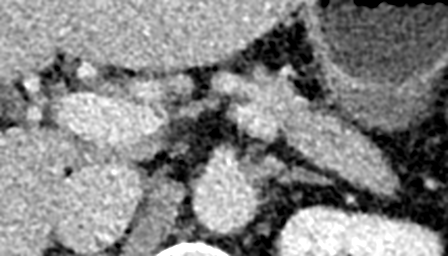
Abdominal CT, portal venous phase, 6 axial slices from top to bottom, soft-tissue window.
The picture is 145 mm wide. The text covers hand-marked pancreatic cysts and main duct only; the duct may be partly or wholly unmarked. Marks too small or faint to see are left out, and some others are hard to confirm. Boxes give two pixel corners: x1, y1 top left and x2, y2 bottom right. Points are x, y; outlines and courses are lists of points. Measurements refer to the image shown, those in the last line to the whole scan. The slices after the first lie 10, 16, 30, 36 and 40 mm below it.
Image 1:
No pancreatic cyst is seen on this slice. The main duct crosses this plane, about 2 mm in caliber. Position of the main duct: (331, 135).
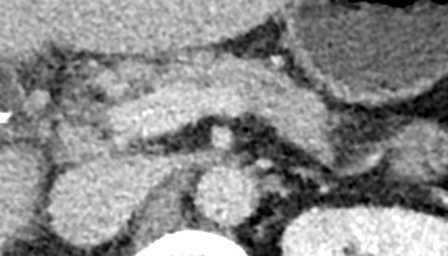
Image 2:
This slice does not pass through a cyst. The main pancreatic duct meets this plane in two places, about 2 mm wide. First duct segment: (264, 82). Second duct segment: (278, 90).
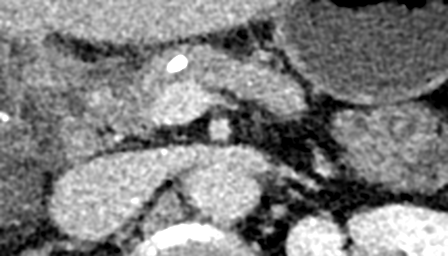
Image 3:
No pancreatic cyst is seen on this slice. A 6 mm stretch of the main pancreatic duct lies in the plane, about 2 mm wide. The main duct runs through 207,68 217,69.
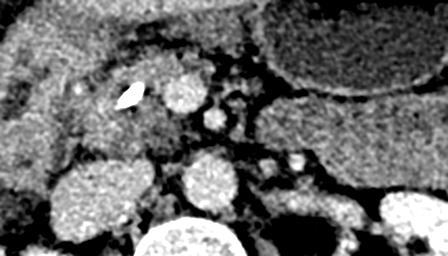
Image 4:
A single pancreatic lesion appears as two separate cystic areas that join on other planes. From left to right on the picture: The first is about 6 x 4 mm. The second measures about 4 mm. The second comes within 1 mm of the main duct here. The main pancreatic duct is cut across, about 4 mm wide. First part: x1=110 y1=140 x2=121 y2=156. Second part: (154, 131). Position of the main duct: (169, 142).
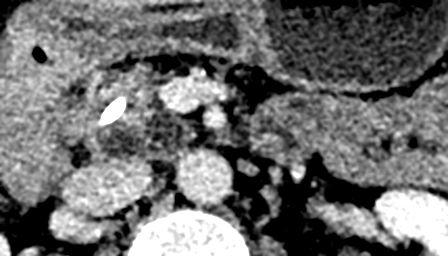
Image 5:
A single pancreatic lesion appears as two separate cystic areas that join on other planes. From left to right on the picture: The first measures about 17 by 10 mm. The second measures about 12 mm. The first and second lie within 3 mm of each other; together they span about 27 x 13 mm. The first measures about 15 HU. The first comes within 1 mm of the main duct here. The second measures about 15 HU, against about 65 HU in the tissue around it. The second lies less than 1 mm from the main pancreatic duct on this image. The main duct can be followed for about 13 mm on this slice, about 4 mm in diameter. First part at x1=102 y1=128 x2=152 y2=158. Position of the second part: x1=146 y1=112 x2=182 y2=149. Course of the main duct: 150,142 180,143.
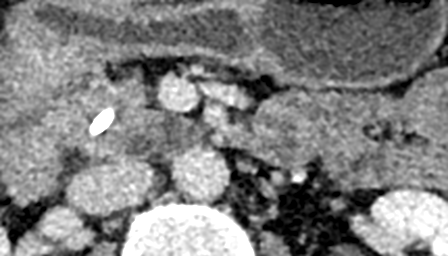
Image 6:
One pancreatic cyst appears as two separate parts on this slice. From left to right on the picture: The first measures about 9 by 6 mm. The second is about 9 by 4 mm. The first lies less than 1 mm from the main pancreatic duct on this image. The second lies less than 1 mm from the main pancreatic duct on this image. The main duct can be followed for about 11 mm on this slice, about 4 mm wide. First part: x1=125 y1=135 x2=150 y2=154. Second part at x1=160 y1=116 x2=173 y2=141. The main duct runs through 152,140 175,142.
Summary: One cyst in the pancreas, 27 mm. Main pancreatic duct up to about 4 mm.